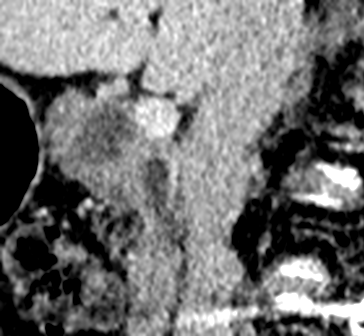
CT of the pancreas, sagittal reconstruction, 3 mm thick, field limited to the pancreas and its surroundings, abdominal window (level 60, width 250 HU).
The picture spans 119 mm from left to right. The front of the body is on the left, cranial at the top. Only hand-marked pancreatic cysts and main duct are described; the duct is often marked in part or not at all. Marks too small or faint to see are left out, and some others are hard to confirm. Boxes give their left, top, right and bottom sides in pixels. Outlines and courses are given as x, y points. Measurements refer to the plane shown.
This plane shows a cyst in the pancreas, about 2.2 x 1.5 cm. It measures about 30 HU, against about 80 HU in the tissue around it. Cyst at left=72, top=104, right=135, bottom=164.